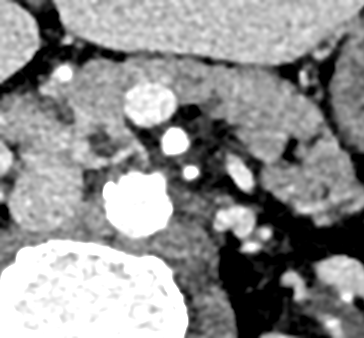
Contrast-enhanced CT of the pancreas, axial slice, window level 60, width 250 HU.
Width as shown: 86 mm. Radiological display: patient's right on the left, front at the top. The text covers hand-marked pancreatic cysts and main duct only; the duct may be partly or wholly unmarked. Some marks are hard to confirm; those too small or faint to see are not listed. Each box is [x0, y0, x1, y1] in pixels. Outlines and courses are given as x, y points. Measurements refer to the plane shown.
Pancreatic cystic lesion, about 9 x 8 mm in this plane. Its attenuation is about 20 HU. The main pancreatic duct is cut across, about 2 mm in caliber. The edge of the cyst runs through 97,125 103,125 109,134 119,142 117,151 110,157 95,155 85,141 86,133. Main duct at (194, 79).